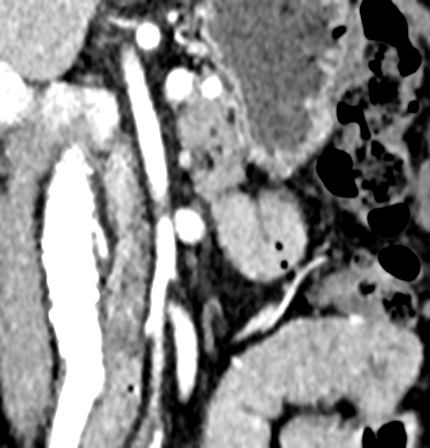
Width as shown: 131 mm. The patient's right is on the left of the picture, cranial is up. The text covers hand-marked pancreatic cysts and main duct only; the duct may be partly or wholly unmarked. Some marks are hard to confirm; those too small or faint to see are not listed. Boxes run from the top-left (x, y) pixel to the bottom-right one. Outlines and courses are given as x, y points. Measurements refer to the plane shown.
Portal venous CT of the pancreas, coronal reconstruction, field limited to the pancreas and its surroundings, abdominal window (level 50, width 250 HU).
{"cysts": "There is a pancreatic cyst, measuring about 4 mm on this plane.", "main duct": "The main duct crosses this plane, about 3 mm in diameter.", "position": "Position of the cyst: (219, 146). Main duct: (213, 134).", "impression": "4 mm cyst in the pancreas. Main duct up to about 3 mm wide where seen."}